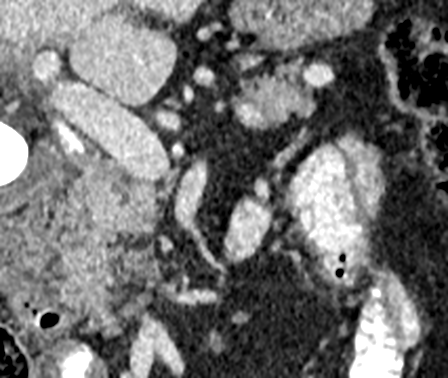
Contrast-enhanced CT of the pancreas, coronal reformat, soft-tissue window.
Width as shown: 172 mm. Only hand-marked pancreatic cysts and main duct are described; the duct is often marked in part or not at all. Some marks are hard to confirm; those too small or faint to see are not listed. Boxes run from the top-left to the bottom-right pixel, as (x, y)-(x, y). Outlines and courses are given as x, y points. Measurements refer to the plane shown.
FINDINGS: The main duct crosses this plane, about 3 mm wide. Main duct at (125, 198).
Conclusion: Main pancreatic duct up to about 3 mm in this view.